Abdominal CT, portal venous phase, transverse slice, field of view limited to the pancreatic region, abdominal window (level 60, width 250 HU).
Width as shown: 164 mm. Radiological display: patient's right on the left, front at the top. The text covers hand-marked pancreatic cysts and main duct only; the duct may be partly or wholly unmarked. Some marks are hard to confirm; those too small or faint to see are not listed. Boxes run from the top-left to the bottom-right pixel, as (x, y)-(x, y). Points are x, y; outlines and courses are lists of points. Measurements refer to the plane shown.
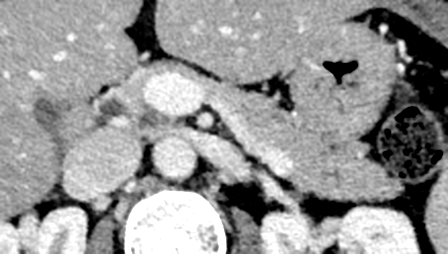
There is a pancreatic cystic lesion, measuring about 9 x 5 mm on this slice. The main pancreatic duct meets this plane in two places, 2 to 4 mm in diameter. Cyst at (139, 102)-(153, 125). First duct segment: (281, 120). Second duct segment: (335, 174).